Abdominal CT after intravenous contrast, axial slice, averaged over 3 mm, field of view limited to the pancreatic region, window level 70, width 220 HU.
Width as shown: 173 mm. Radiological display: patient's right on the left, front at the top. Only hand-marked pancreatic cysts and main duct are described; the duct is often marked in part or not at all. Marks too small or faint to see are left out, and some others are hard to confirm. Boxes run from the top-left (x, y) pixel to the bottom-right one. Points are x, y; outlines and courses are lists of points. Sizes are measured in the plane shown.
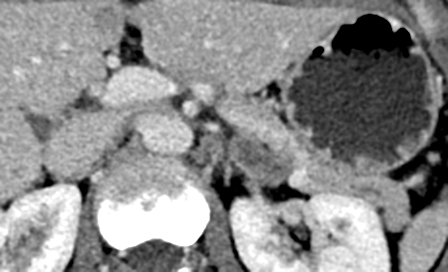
This slice does not pass through a cyst. The main pancreatic duct is cut across, 12 to 14 mm in diameter. Main duct: (266, 164).